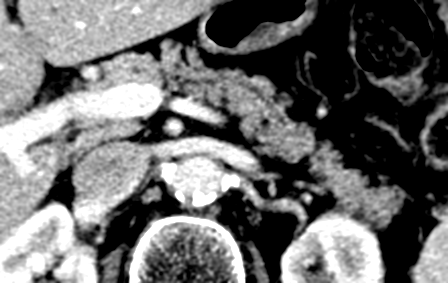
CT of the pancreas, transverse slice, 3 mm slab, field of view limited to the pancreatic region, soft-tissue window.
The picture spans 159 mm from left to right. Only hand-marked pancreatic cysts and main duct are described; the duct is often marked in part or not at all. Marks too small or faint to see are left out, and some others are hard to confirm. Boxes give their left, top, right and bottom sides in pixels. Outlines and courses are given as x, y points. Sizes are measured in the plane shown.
- Cysts: This slice does not pass through a cyst.
- Main duct: The main duct is cut in two separate segments on this slice, about 3 mm wide.
- Position: Position of the first duct segment: (136, 70). The second duct segment runs through (241, 83) (260, 95) (281, 120).
- Impression: Main pancreatic duct up to about 3 mm in this view.